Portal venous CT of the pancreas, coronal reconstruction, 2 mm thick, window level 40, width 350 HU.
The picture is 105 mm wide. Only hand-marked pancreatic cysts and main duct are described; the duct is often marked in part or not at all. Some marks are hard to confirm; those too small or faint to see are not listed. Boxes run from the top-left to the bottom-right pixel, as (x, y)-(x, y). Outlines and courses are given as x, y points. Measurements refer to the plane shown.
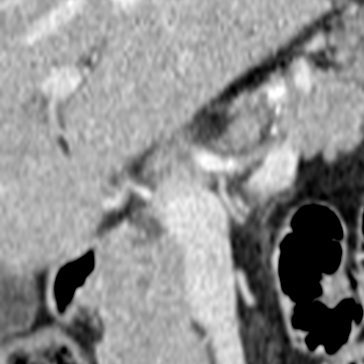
{"cysts": "Pancreatic cystic lesion, about 11 by 5 mm in this plane.", "position": "Cyst at (127, 212)-(162, 236).", "impression": "Pancreatic cystic lesion."}